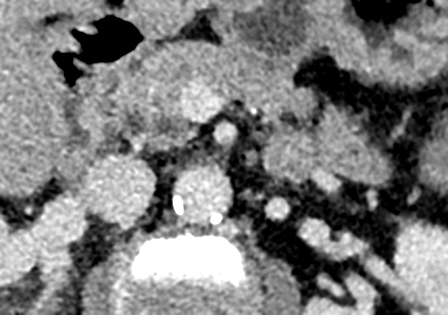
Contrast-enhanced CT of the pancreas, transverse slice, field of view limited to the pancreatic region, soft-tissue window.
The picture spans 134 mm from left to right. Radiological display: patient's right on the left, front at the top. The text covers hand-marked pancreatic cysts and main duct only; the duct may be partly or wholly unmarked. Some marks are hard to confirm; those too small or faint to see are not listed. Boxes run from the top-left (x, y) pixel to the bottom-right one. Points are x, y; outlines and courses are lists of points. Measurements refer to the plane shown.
{"cysts": "There is a pancreatic cystic lesion, measuring about 8 x 6 mm on this slice.", "main duct": "The main duct crosses this plane, about 2 mm wide.", "position": "Position of the cyst: (153, 116) to (177, 137). Main duct at (185, 67).", "impression": "Pancreatic cystic lesion. Main pancreatic duct up to about 2 mm in this view."}